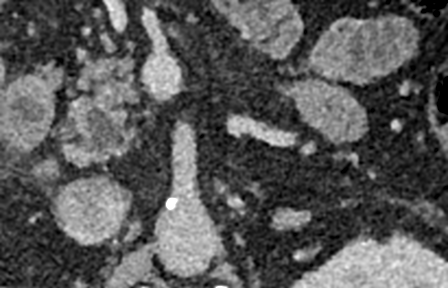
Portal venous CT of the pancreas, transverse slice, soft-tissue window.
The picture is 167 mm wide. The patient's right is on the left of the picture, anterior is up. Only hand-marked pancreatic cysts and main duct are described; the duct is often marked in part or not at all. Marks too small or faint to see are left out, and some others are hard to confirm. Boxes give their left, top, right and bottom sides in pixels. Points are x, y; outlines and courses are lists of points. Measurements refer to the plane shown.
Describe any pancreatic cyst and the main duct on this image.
A cystic lesion is seen in the pancreas; it measures about 1.7 x 1.0 cm here. Its attenuation is about 10 HU; the surrounding tissue measures about 55 HU. Cyst at left=86, top=107, right=114, bottom=150.